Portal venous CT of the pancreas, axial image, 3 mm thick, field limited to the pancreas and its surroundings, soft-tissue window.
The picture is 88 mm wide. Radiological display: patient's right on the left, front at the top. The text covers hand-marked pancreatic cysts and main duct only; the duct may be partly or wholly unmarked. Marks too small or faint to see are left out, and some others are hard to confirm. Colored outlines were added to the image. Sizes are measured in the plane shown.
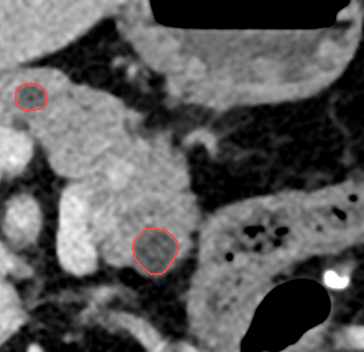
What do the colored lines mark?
The structures outlined in red are cystic lesions of the pancreas. Two pancreatic cystic lesions are seen on this slice. From left to right on the picture: The first measures about 8 x 7 mm. The second measures about 1.1 x 1.0 cm. The attenuation of the second is about 10 HU.